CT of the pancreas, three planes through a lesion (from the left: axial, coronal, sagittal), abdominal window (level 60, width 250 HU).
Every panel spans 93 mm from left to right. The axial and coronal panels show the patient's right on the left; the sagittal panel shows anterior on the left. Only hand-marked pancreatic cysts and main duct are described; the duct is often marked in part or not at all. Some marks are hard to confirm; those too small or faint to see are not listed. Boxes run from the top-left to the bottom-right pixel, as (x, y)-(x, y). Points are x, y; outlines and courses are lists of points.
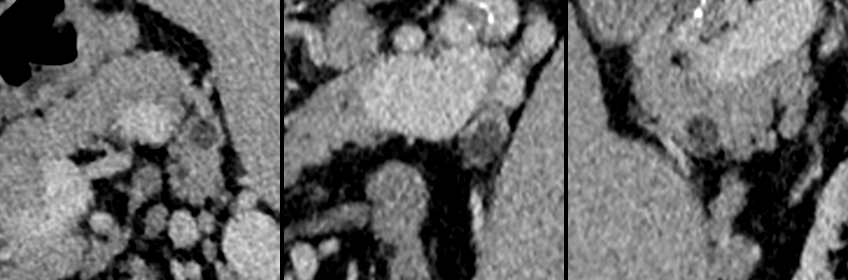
The three planes cross in a pancreatic cyst. On these planes it measures about 14 mm transverse, 11 mm anteroposterior and 13 mm craniocaudal. Volume: about 0.78 mL. Its attenuation is about 10 HU. The main pancreatic duct is visible on the axial and coronal panels, about 3 mm wide. Position of the cyst on the axial panel: (189, 119)-(218, 149). Position of the cyst on the coronal panel: (461, 119)-(502, 157). Cyst on the sagittal panel: (687, 113)-(718, 150).